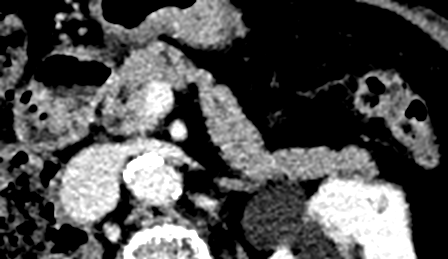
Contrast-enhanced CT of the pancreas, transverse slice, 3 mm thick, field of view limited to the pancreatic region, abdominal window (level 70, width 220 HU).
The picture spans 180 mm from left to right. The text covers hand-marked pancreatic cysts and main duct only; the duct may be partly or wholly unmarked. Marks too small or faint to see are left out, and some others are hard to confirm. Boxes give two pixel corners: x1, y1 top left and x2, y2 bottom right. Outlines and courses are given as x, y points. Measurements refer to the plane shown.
FINDINGS: There is a pancreatic cystic lesion, measuring about 7 by 4 mm on this slice. It lies about 3 mm from the main duct. The main pancreatic duct meets this plane in three places, about 3 mm wide. Cyst at x1=117 y1=86 x2=128 y2=103. First duct segment: (139, 87). Second duct segment: (216, 101). Third duct segment: (237, 143).
Impression: Cystic lesion in the pancreas. Main pancreatic duct up to about 3 mm in this view.